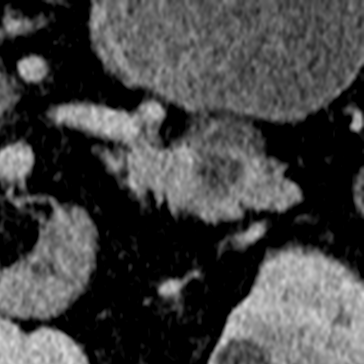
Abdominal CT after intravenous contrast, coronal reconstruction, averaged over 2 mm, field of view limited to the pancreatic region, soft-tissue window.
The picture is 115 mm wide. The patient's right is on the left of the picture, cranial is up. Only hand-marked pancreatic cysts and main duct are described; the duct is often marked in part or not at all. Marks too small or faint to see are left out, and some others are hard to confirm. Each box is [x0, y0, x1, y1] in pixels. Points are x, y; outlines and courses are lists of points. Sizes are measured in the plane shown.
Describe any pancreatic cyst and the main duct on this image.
A cystic lesion is seen in the pancreas; it measures about 2.9 x 2.2 cm here. It measures about 10 HU. The edge of the cyst runs through 209,108 219,108 234,115 241,115 247,118 259,132 261,138 262,147 260,149 230,147 227,150 240,161 245,172 234,182 227,194 219,198 208,189 197,176 195,163 198,159 198,155 187,135 191,119 203,115 206,109.